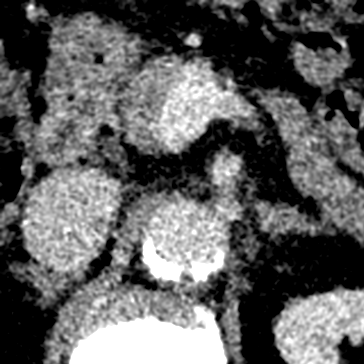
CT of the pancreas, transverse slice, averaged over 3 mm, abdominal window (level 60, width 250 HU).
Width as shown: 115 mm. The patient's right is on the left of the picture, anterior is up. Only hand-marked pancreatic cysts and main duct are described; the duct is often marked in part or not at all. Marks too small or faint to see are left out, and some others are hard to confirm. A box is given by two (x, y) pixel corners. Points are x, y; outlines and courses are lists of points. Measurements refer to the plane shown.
On this image: A cyst is seen in the pancreas; it measures about 7 x 6 mm here. Position of the cyst: (139, 133)-(160, 152).
Conclusion: Pancreatic cyst.